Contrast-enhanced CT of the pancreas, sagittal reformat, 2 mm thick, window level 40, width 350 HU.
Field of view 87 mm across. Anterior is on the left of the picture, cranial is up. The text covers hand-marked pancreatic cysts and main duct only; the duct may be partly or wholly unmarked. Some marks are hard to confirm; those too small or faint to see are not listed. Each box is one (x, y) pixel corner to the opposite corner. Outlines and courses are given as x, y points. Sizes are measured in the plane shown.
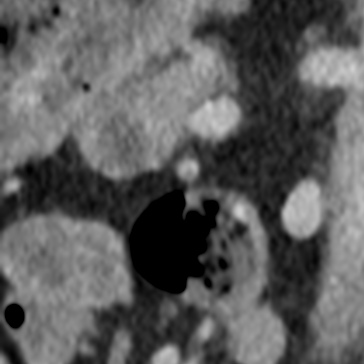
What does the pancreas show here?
This plane shows a cyst in the pancreas, about 1.7 x 1.2 cm. The edge of the cyst runs through 118,109 123,110 132,120 141,124 141,132 148,140 144,154 144,159 149,166 147,170 124,171 107,160 106,152 99,144 98,119.